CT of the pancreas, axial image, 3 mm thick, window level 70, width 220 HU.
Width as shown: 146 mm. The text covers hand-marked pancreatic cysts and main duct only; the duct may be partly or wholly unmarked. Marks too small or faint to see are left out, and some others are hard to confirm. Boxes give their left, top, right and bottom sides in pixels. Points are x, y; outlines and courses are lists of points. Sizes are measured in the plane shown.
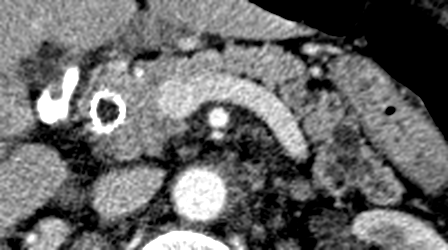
Findings: This slice shows a cyst in the pancreas, about 29 by 15 mm. Its attenuation is about 20 HU; the surrounding tissue measures about 55 HU. The main duct crosses this plane, about 2 mm wide. Outline of the cyst: (338, 124) (347, 125) (356, 131) (359, 136) (360, 157) (370, 163) (371, 172) (386, 184) (390, 192) (389, 194) (374, 194) (370, 189) (367, 177) (346, 180) (339, 187) (333, 185) (332, 179) (325, 174) (325, 170) (327, 165) (336, 159) (329, 150) (333, 144) (332, 132). Main duct at (153, 80).
Summary: 29 mm cyst in the pancreas. Main duct up to about 2 mm wide where seen.